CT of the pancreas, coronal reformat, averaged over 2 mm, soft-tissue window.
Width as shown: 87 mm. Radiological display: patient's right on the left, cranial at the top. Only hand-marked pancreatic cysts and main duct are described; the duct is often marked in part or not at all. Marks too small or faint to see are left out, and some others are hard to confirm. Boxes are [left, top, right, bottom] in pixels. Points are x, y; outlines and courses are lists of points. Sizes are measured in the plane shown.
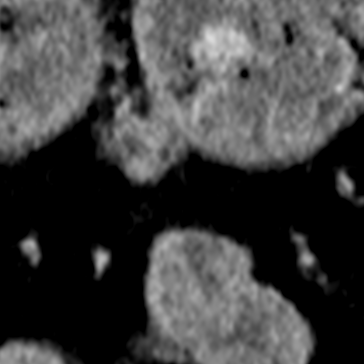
- Cysts: One pancreatic cyst appears as two separate parts on this plane. They are listed from left to right on the picture. The first measures about 3 mm. The second is about 4 mm.
- Position: Position of the first part: (111, 152). Second part at (137, 151).
- Impression: Pancreatic cyst.